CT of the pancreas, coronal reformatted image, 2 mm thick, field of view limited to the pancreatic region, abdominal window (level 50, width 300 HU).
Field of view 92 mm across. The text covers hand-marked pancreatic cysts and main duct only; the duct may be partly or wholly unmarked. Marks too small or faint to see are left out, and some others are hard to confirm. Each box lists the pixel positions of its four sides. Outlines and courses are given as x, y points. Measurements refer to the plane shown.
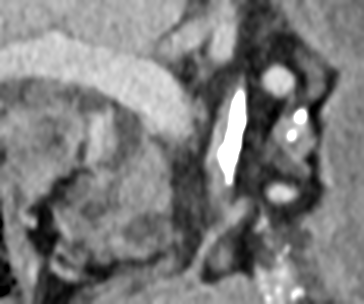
There is a pancreatic cyst, measuring about 11 x 6 mm on this plane. The edge of the cyst runs through (254, 136) (258, 136) (264, 141) (271, 140) (277, 143) (285, 151) (288, 159) (280, 165) (263, 161) (255, 144).